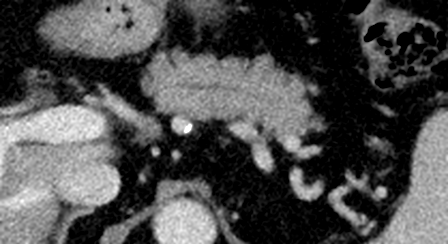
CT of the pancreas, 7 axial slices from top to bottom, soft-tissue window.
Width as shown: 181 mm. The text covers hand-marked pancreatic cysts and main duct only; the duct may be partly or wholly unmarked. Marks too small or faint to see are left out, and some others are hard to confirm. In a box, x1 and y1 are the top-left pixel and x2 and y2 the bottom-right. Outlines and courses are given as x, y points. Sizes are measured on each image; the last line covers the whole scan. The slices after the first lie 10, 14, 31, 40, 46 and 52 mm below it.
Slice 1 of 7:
This slice does not pass through a cyst. The main duct is cut in three separate segments on this slice, about 3 mm in diameter. First duct segment at (181, 85). Course of the second duct segment: 192,86 206,87 226,88. Position of the third duct segment: (235, 89).
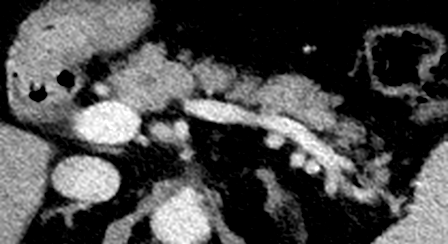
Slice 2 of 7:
No pancreatic cyst is seen on this slice. The main duct crosses this plane, about 3 mm in caliber. Main duct: (149, 79).
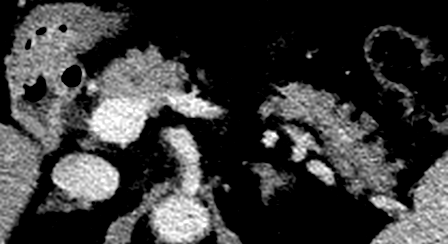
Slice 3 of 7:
This slice does not pass through a cyst. The main duct crosses this plane, about 3 mm in diameter. Main duct at (135, 80).
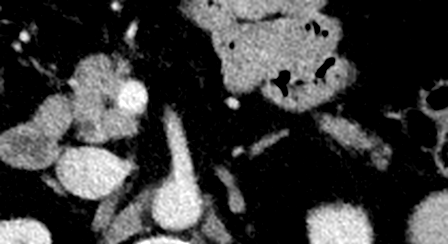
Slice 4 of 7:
Pancreatic cystic lesion, about 8 by 6 mm in this plane. Cyst: x1=101 y1=94 x2=116 y2=110.
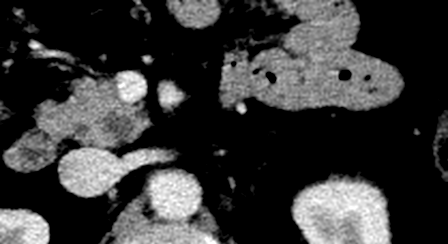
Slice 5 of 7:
Pancreatic cystic lesion, about 13 x 10 mm in this plane. Position of the cyst: x1=103 y1=112 x2=133 y2=139.
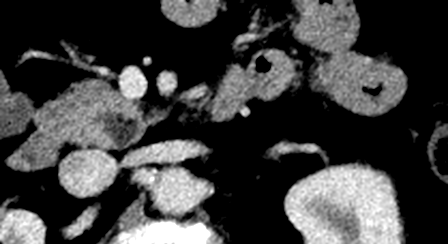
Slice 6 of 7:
There is a pancreatic cystic lesion, measuring about 1.6 x 1.3 cm on this slice. It measures about 15 HU. Cyst: x1=103 y1=111 x2=137 y2=146.
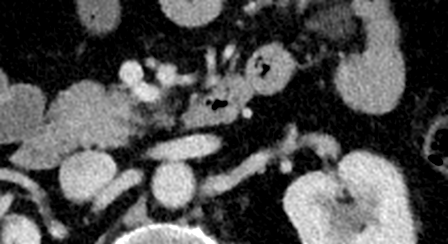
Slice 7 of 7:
There is a pancreatic cystic lesion, measuring about 10 by 4 mm on this slice. Position of the cyst: x1=114 y1=116 x2=135 y2=130.
Summary: Two pancreatic cysts; the largest measures up to 21 mm. Main pancreatic duct up to about 3 mm.